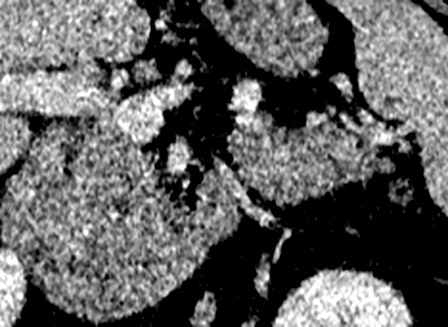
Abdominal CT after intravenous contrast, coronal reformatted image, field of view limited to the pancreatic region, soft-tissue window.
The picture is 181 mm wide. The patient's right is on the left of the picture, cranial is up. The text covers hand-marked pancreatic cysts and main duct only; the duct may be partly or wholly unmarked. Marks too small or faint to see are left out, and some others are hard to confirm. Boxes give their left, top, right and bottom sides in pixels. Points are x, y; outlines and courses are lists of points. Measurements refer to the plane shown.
Two pancreatic cystic lesions are seen on this plane. They are listed from left to right, the upper first where one lies above another. The first is about 4 mm. The second measures about 10 x 9 mm. The attenuation of the second is about 10 HU. Position of the first cyst: (120, 135). The edge of the second cyst runs through (120, 198) (126, 198) (128, 202) (132, 205) (130, 211) (121, 219) (119, 218) (116, 209) (109, 204) (111, 201).